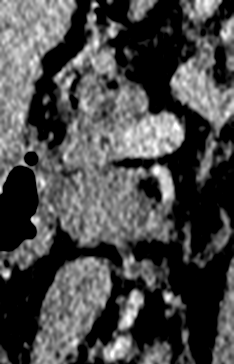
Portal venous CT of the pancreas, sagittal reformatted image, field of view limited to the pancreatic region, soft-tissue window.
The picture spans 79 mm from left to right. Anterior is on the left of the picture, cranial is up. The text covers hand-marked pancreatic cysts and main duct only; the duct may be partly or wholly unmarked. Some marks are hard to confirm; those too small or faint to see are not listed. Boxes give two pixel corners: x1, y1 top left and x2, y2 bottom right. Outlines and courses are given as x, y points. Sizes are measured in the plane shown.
- Cysts: Pancreatic cyst, about 5 mm in this plane.
- Position: Position of the cyst: x1=106 y1=78 x2=117 y2=91.
- Impression: Cyst in the pancreas.